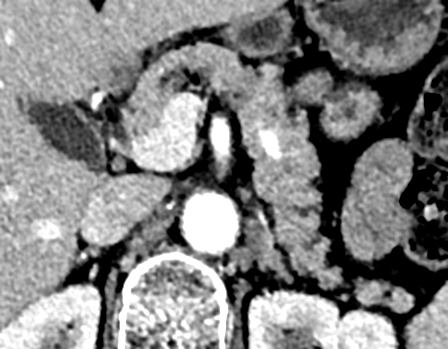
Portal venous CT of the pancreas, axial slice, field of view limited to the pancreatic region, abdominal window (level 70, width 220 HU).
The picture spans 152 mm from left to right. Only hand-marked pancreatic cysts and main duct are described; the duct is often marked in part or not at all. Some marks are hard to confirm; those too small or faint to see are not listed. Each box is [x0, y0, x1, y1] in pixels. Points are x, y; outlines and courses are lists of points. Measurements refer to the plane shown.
Description: The main duct is cut in three separate segments on this slice, about 3 mm in caliber. Position of the first duct segment: (164, 80). Position of the second duct segment: (271, 109). Third duct segment at (287, 168).
Impression: Main duct up to about 3 mm wide where seen.